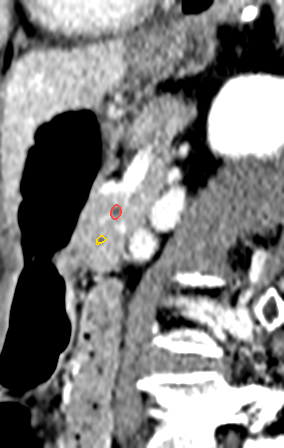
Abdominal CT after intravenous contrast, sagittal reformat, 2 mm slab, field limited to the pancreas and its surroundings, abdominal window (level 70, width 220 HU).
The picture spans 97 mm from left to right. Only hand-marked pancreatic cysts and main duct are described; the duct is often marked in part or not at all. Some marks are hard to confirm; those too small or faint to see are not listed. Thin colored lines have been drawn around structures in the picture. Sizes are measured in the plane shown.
The structure outlined in red is a cystic lesion of the pancreas. The structure outlined in yellow is the main pancreatic duct. A cyst is seen in the pancreas; it measures about 4 mm here.